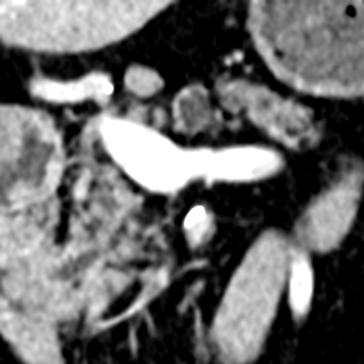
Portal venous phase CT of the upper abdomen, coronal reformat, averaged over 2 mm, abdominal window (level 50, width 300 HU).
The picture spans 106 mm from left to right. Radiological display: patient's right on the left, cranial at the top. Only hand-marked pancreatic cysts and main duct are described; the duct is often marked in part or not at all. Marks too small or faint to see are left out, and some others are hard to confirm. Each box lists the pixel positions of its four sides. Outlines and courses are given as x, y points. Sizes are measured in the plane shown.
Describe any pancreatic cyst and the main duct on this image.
A cyst is seen in the pancreas; it measures about 7 by 4 mm here. The main pancreatic duct is cut across, about 2 mm in caliber. Cyst at left=182, top=95, right=205, bottom=107. Main duct at (264, 104).